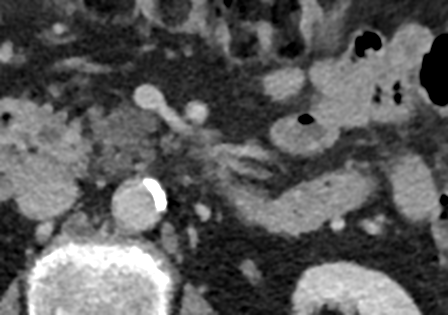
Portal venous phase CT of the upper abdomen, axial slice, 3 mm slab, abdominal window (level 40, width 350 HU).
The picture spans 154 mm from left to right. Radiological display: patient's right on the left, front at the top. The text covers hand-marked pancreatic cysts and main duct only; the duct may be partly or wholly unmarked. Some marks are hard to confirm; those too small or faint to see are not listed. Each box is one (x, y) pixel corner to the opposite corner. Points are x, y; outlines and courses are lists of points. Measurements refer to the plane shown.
Pancreatic cyst, about 24 x 23 mm in this plane. It measures about 0 HU. The edge of the cyst runs through 130,108 147,116 155,124 155,127 149,136 153,157 149,165 143,168 111,170 108,169 102,162 102,144 95,130 95,122 102,116 110,116 120,110 126,110.